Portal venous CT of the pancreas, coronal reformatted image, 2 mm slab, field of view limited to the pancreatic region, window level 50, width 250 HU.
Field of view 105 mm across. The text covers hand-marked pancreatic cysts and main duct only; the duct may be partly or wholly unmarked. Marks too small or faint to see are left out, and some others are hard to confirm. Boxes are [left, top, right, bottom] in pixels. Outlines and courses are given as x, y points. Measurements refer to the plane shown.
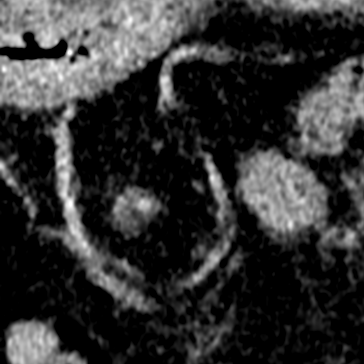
{"cysts": "This plane shows a cystic lesion in the pancreas, about 7 x 4 mm.", "position": "Cyst at [125, 208, 148, 221].", "impression": "Cystic lesion in the pancreas."}